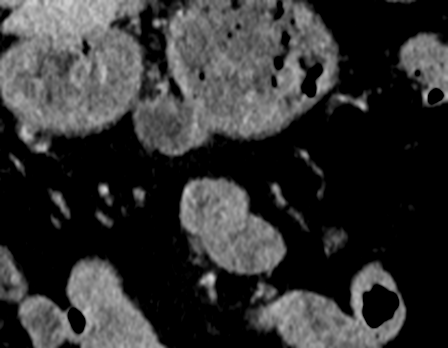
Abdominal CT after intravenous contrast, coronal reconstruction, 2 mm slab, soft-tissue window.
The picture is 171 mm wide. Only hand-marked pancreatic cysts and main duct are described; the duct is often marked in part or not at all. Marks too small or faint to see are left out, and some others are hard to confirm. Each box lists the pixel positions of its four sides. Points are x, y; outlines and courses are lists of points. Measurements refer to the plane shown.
FINDINGS: A cyst is seen in the pancreas; it measures about 23 by 20 mm here. It measures about 0 HU. Position of the cyst: left=136, top=107, right=193, bottom=149.
IMPRESSION: Cyst in the pancreas.